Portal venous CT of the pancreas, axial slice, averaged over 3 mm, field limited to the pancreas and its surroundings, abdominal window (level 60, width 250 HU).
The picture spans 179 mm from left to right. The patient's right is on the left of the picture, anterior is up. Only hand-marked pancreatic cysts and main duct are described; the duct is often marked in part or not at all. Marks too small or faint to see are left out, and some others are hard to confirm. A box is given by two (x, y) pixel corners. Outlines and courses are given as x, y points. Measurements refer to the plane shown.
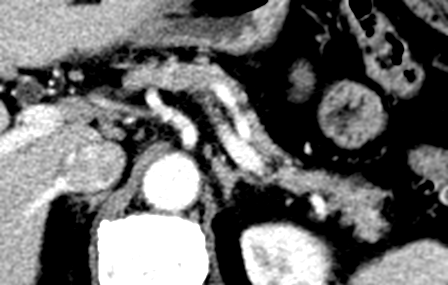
Findings: Pancreatic cyst, about 8 by 5 mm in this plane. Cyst at (351, 173)-(363, 190).
Summary: Pancreatic cyst.